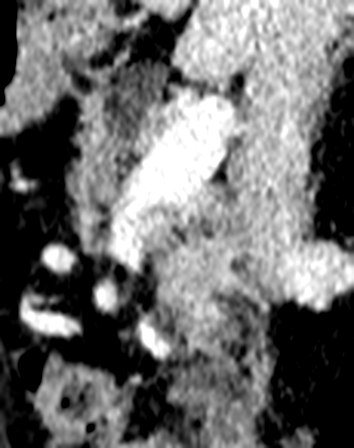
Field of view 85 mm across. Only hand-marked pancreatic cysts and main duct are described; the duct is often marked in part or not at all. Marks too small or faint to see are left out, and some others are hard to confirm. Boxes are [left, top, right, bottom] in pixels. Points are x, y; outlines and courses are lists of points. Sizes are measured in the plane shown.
Abdominal CT after intravenous contrast, sagittal reconstruction, averaged over 2 mm, field limited to the pancreas and its surroundings, abdominal window (level 50, width 250 HU).
FINDINGS: A cystic lesion is seen in the pancreas; it measures about 21 x 12 mm here. It measures about 10 HU. Cyst: [102, 62, 168, 141].
Impression: 21 mm cystic lesion in the pancreas.